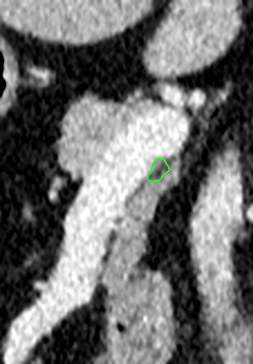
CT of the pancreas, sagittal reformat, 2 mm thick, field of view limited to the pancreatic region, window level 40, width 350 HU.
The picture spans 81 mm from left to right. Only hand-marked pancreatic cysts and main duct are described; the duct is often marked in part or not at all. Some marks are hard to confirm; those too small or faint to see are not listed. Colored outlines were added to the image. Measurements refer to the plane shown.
Findings: The green outline marks a pancreatic cyst. This plane shows a cyst in the pancreas, about 8 x 5 mm.
Conclusion: Cyst in the pancreas.